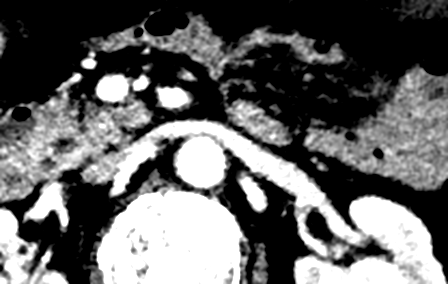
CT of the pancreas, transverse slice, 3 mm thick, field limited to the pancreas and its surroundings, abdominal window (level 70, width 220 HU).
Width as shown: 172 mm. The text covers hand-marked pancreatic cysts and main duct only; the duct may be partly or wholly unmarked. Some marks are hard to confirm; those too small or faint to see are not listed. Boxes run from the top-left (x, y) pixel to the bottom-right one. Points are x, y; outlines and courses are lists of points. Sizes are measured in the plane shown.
Findings: Pancreatic cystic lesion, about 8 by 3 mm in this plane. Cyst at (52, 140) to (70, 149).
Impression: Cystic lesion in the pancreas.